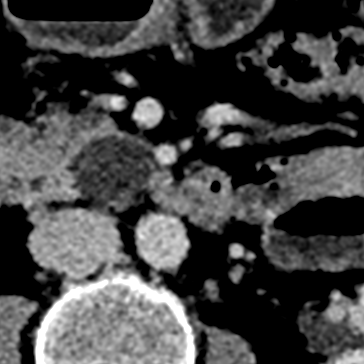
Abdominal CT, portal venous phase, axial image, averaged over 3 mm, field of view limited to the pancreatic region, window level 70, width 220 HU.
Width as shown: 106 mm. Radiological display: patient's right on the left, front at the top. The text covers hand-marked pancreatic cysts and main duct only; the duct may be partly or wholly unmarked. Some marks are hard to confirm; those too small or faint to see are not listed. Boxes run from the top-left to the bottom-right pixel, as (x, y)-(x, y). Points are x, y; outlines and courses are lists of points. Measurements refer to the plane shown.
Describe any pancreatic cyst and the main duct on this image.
There is a pancreatic cyst, measuring about 2.5 x 2.0 cm on this slice. Its attenuation is about 10 HU. Outline of the cyst: (108, 135) (118, 138) (130, 137) (142, 145) (150, 153) (152, 158) (151, 173) (144, 189) (128, 200) (100, 205) (84, 197) (74, 187) (75, 178) (69, 170) (68, 165) (85, 143) (92, 138).